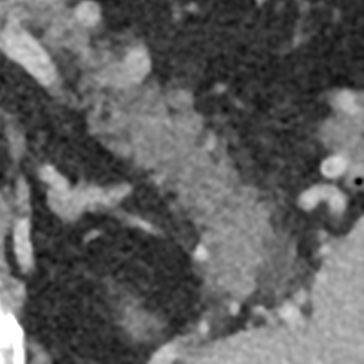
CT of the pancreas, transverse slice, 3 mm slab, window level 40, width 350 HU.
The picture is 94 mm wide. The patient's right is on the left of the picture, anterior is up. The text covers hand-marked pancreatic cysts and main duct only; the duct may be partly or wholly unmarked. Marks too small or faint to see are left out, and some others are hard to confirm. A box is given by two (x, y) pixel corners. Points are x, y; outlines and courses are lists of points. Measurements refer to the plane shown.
- Cysts: This slice shows a cyst in the pancreas, about 9 x 8 mm.
- Position: The edge of the cyst runs through (270, 261) (275, 261) (280, 266) (283, 272) (283, 280) (281, 285) (273, 292) (263, 292) (257, 286) (253, 269).
- Impression: Cyst in the pancreas.